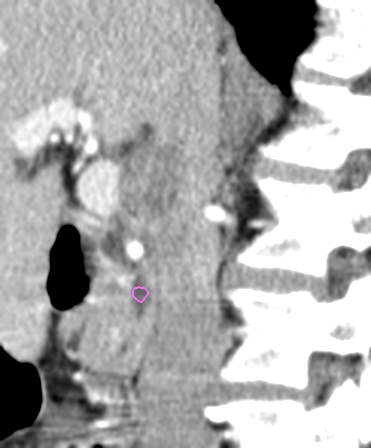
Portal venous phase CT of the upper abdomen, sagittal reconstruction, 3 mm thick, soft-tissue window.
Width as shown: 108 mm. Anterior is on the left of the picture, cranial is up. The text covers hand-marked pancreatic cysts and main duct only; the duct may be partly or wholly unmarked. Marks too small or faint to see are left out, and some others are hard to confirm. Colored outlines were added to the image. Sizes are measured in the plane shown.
On this image: The structure outlined in pink is the main pancreatic duct. No pancreatic cyst is seen on this plane. The main pancreatic duct is cut across, about 3 mm in caliber.
Summary: Main pancreatic duct up to about 3 mm in this view.